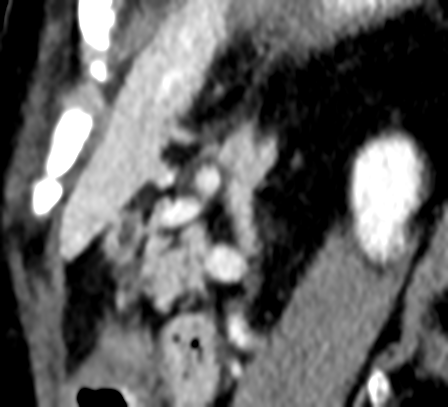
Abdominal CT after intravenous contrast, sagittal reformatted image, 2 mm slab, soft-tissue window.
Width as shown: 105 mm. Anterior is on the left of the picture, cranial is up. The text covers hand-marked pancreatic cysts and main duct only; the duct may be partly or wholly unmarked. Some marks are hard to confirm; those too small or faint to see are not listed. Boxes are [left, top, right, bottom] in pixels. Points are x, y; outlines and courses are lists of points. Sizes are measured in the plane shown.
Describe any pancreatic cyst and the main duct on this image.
The main pancreatic duct is cut across, about 3 mm in caliber. Main duct at (128, 269).